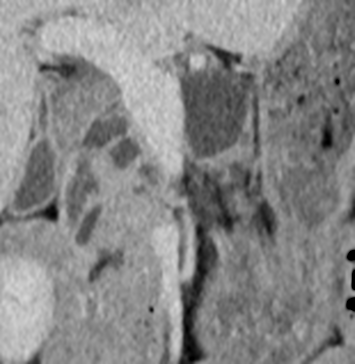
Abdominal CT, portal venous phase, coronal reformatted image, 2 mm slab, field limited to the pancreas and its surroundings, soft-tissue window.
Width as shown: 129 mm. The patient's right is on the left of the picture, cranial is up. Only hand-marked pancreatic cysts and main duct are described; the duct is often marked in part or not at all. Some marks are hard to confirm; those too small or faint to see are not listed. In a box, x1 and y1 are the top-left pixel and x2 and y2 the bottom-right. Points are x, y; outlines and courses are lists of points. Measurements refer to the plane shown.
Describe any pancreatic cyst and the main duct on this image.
This plane shows five cystic areas. From left to right on the picture: The first is about 14 x 8 mm. The second measures about 21 x 18 mm. The third measures about 7 x 5 mm. The fourth measures about 35 by 26 mm. The fifth measures about 6 by 4 mm. The first, second, third and fourth are parts of one lesion that join on other planes. The attenuation of the first is about 30 HU. The attenuation of the second is about 15 HU. The fourth measures about 5 HU. Position of the first area: x1=70 y1=160 x2=93 y2=197. The edge of the second area runs through 115,117 124,119 126,121 125,136 135,144 137,149 134,158 122,167 117,167 112,162 111,151 119,141 119,138 117,136 113,136 101,145 94,148 88,148 82,144 94,122. Third area at x1=140 y1=165 x2=154 y2=181. Position of the fourth area: x1=181 y1=66 x2=248 y2=157. Position of the fifth area: x1=229 y1=165 x2=245 y2=174.